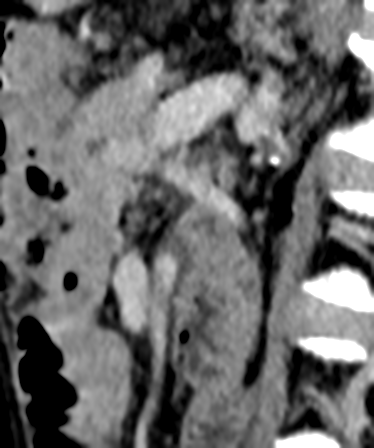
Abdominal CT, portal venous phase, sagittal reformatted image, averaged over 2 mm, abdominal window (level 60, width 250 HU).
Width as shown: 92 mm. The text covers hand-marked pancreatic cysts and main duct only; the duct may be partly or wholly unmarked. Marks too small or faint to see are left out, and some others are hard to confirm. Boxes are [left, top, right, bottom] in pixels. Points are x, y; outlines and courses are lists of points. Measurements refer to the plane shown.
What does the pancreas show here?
The main pancreatic duct is cut across, about 3 mm in diameter. Main duct at (92, 148).